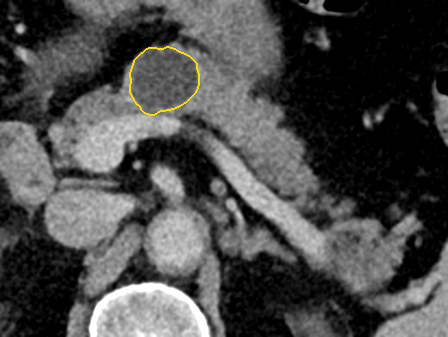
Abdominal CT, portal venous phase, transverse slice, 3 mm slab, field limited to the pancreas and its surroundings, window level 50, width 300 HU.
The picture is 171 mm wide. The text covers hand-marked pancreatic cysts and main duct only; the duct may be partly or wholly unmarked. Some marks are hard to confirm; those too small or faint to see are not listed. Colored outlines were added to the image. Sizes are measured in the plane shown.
The structure outlined in yellow is a cystic lesion of the pancreas. This slice shows a cystic lesion in the pancreas, about 27 by 25 mm. It measures about 5 HU.